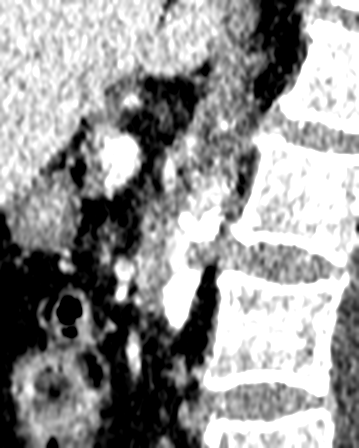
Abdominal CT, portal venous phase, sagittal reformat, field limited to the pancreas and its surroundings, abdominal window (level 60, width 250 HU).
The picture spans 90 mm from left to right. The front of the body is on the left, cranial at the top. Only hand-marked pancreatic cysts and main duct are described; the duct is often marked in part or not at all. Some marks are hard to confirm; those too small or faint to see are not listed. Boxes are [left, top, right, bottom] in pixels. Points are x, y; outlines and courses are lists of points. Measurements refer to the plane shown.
Description: This plane does not pass through a cyst. The main pancreatic duct is cut across, about 3 mm in caliber. Position of the main duct: (91, 146).
IMPRESSION: Main pancreatic duct up to about 3 mm in this view.